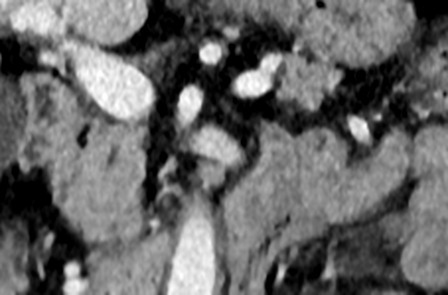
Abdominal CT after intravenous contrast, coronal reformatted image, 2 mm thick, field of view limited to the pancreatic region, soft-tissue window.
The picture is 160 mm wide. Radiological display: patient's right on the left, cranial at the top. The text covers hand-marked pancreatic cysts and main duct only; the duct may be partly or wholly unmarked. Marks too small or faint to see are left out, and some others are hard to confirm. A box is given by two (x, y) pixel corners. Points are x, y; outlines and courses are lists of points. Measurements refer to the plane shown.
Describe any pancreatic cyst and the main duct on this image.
The main duct crosses this plane, about 3 mm in caliber. Main duct at (112, 158).